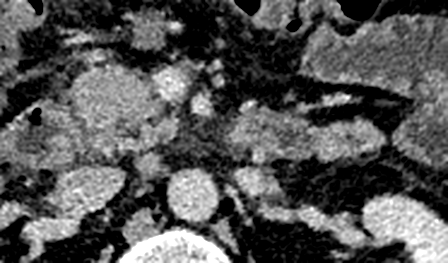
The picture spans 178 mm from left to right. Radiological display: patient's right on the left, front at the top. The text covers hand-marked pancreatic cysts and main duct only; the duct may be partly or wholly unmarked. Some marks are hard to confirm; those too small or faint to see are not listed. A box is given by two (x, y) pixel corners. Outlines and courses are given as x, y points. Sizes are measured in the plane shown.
Abdominal CT after intravenous contrast, axial image, field limited to the pancreas and its surroundings, abdominal window (level 50, width 250 HU).
{"cysts": "There is a pancreatic cystic lesion, measuring about 5 mm on this slice.", "position": "Cyst: (126, 132)-(138, 137).", "impression": "Pancreatic cystic lesion."}